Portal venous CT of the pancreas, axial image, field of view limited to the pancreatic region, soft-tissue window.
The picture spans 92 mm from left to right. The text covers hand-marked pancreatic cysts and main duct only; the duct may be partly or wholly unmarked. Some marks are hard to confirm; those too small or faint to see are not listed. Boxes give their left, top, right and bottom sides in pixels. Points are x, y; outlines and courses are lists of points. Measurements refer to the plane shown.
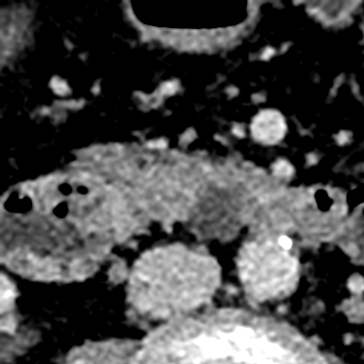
There is a pancreatic cyst, measuring about 16 by 13 mm on this slice. The edge of the cyst runs through (209, 182) (220, 187) (242, 186) (241, 199) (243, 207) (239, 213) (240, 225) (231, 237) (204, 237) (191, 223) (191, 208) (204, 193).